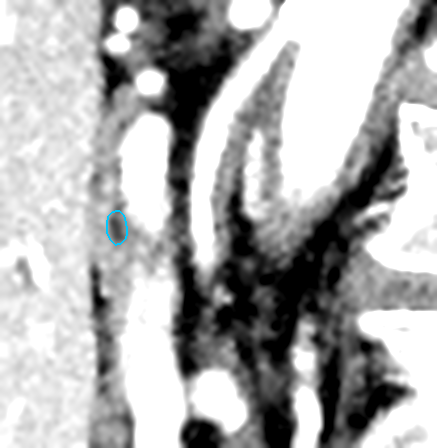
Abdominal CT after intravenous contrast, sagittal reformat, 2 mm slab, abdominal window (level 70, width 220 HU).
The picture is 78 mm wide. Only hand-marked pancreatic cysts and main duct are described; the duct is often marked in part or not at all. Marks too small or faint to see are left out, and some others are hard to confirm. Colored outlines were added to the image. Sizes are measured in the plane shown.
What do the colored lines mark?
The structure outlined in blue is the main pancreatic duct. This plane does not pass through a cyst. The main duct crosses this plane, about 3 mm in diameter.